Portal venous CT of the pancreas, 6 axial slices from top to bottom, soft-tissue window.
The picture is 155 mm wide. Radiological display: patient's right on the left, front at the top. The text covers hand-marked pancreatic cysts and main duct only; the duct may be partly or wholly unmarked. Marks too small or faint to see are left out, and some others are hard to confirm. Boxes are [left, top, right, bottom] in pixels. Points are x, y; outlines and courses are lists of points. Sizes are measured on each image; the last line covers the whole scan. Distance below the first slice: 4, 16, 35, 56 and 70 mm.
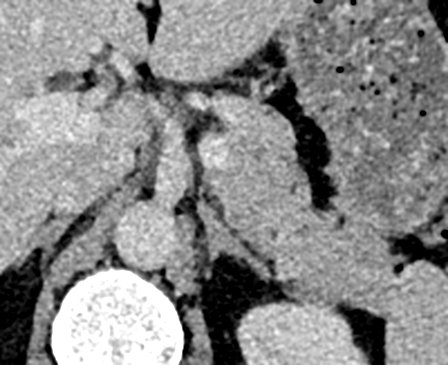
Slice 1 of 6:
Pancreatic cystic lesion, about 3 mm in this plane. The main pancreatic duct is cut across, about 2 mm in caliber. Position of the cyst: (273, 235). Main duct: (260, 151).
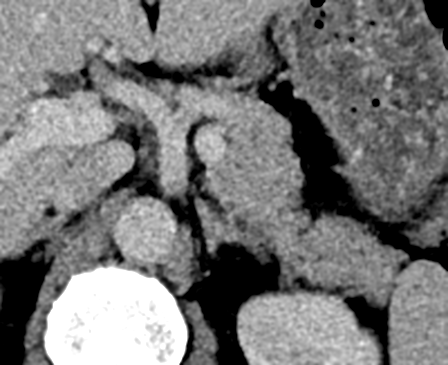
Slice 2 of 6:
The main pancreatic duct is cut across, about 2 mm in diameter. Main duct: (254, 137).
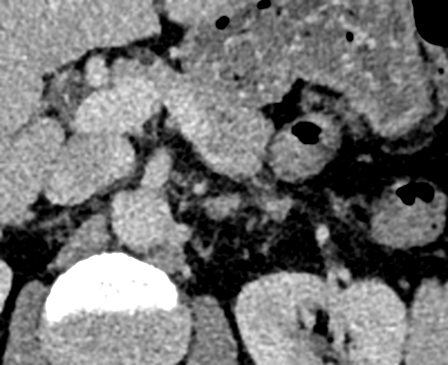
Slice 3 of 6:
Pancreatic cystic lesion, about 6 x 5 mm in this plane. The main pancreatic duct runs in this plane for about 10 mm, about 2 mm in diameter. Cyst at [139, 52, 154, 65]. The main duct runs through 214,109 229,119.
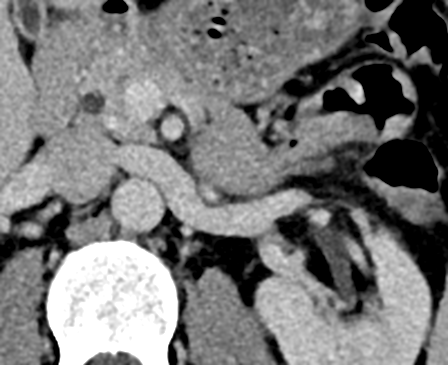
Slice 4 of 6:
No pancreatic cyst is seen on this slice. The main pancreatic duct is cut across, about 3 mm wide. Position of the main duct: (122, 78).
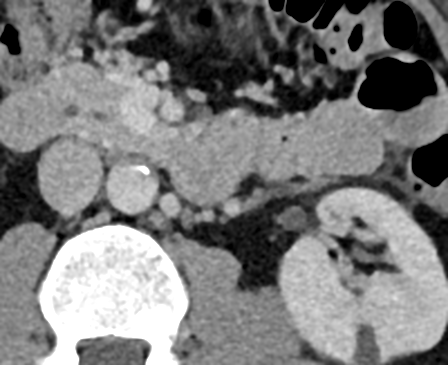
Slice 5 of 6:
This slice does not pass through a cyst. The main duct crosses this plane, about 3 mm in diameter. Main duct at (99, 116).
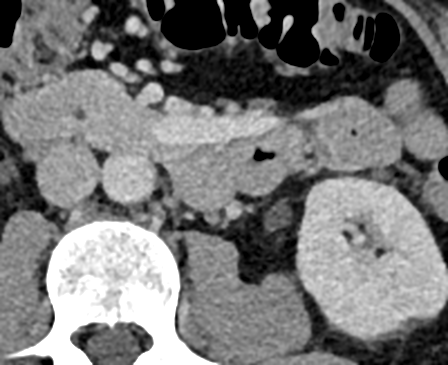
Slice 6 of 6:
Pancreatic cystic lesion, about 5 mm in this plane. Cyst at (79, 114).
Conclusion: Three cystic lesions of the pancreas, the largest 6 mm. Main pancreatic duct up to about 3 mm.